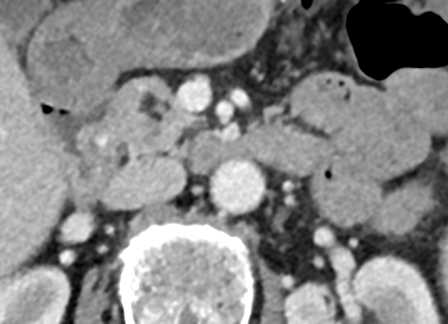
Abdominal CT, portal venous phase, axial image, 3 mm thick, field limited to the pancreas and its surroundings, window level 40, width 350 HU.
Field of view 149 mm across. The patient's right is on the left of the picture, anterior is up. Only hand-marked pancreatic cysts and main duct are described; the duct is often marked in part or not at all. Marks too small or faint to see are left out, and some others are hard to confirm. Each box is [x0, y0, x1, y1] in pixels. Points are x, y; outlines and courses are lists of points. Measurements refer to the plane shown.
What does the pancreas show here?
One pancreatic cyst appears as two separate parts on this slice. From left to right on the picture: The first is about 10 x 7 mm. The second measures about 3 mm. The distance from the first to the main pancreatic duct is about 3 mm. The main duct crosses this plane, about 2 mm wide. The edge of the first part runs through 146,93 151,93 157,99 155,108 160,114 159,120 154,120 146,112 139,110 140,100. Position of the second part: (166, 105). Main duct at (156, 132).